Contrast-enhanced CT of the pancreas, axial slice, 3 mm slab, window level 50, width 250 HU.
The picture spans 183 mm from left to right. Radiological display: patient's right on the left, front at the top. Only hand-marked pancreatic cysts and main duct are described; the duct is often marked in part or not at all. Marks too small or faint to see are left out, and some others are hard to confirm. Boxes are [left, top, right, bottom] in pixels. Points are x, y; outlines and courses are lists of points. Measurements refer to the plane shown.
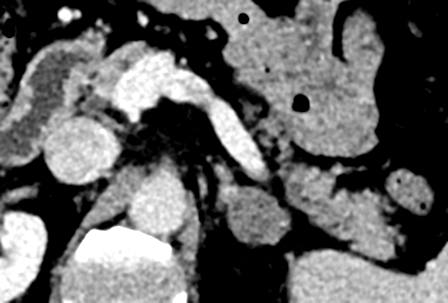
Description: The main pancreatic duct is cut across, about 4 mm in diameter. Main duct at (124, 64).
Impression: Main duct up to about 4 mm wide where seen.